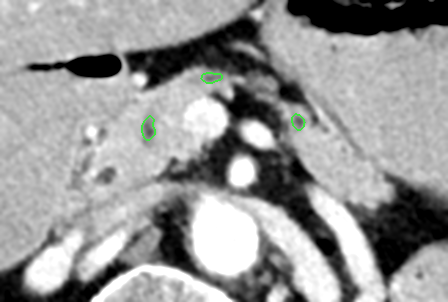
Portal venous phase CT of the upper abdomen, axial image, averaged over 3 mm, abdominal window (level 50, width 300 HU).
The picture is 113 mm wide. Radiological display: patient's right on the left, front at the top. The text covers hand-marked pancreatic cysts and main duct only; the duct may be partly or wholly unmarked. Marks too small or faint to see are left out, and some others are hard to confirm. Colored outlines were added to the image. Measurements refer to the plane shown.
The green outline marks the main pancreatic duct. This slice does not pass through a cyst. The main duct is cut in three separate segments on this slice, about 3 mm in diameter.